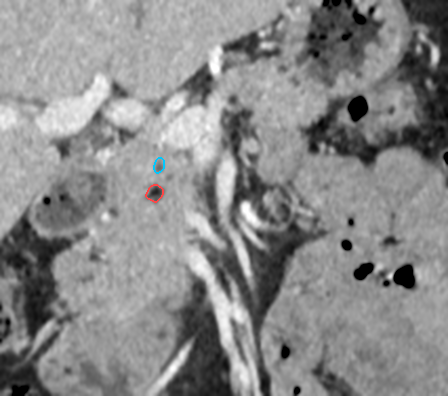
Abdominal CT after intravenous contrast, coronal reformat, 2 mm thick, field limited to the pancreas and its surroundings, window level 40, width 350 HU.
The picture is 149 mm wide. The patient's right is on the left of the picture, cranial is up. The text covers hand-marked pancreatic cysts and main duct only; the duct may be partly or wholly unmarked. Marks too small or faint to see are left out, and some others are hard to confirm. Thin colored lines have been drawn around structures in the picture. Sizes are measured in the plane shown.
FINDINGS: The red outline marks a pancreatic cyst. The blue outline marks the main pancreatic duct. There is a pancreatic cystic lesion, measuring about 6 x 5 mm on this plane. The main pancreatic duct is cut across, about 3 mm wide.
Impression: Pancreatic cystic lesion. Main duct up to about 3 mm wide where seen.